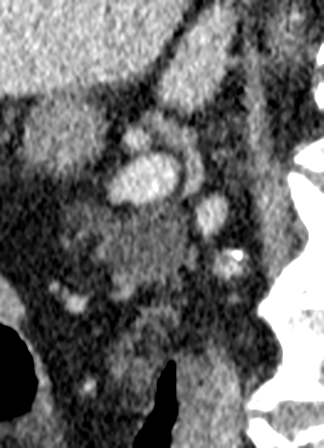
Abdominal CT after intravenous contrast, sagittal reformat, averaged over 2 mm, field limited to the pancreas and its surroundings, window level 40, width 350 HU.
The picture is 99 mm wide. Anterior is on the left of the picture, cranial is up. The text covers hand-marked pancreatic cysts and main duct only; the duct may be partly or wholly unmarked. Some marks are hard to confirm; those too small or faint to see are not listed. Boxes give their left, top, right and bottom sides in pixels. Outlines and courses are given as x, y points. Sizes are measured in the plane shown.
{"cysts": "Pancreatic cyst, about 26 x 20 mm in this plane.", "measurements": "It measures about 5 HU.", "position": "Position of the cyst: left=107, top=218, right=192, bottom=284.", "impression": "Cyst in the pancreas."}